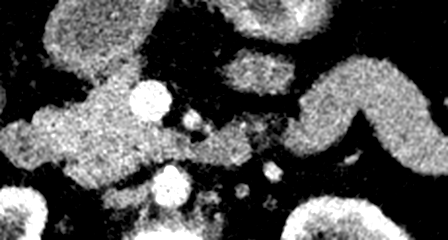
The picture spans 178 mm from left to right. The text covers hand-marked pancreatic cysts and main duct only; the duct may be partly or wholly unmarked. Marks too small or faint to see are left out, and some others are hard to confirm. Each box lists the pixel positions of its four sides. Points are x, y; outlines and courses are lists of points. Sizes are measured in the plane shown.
Portal venous CT of the pancreas, transverse slice, 3 mm thick, soft-tissue window.
{"cysts": "No pancreatic cyst is seen on this slice.", "main duct": "The main duct crosses this plane, about 3 mm in diameter.", "position": "Position of the main duct: (99, 159).", "impression": "Main duct up to about 3 mm wide where seen."}